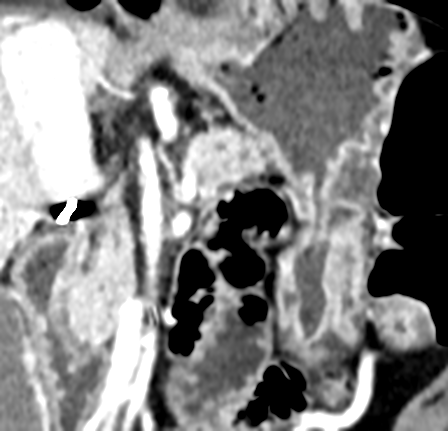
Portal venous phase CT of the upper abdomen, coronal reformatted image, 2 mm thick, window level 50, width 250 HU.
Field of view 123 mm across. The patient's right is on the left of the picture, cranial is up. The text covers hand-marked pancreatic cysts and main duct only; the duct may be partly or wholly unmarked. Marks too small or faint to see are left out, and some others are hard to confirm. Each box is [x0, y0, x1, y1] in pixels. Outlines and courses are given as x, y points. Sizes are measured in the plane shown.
On this image: No pancreatic cyst is seen on this plane. The main duct crosses this plane, about 2 mm in diameter. Main duct: (220, 146).
Conclusion: Main pancreatic duct up to about 2 mm in this view.